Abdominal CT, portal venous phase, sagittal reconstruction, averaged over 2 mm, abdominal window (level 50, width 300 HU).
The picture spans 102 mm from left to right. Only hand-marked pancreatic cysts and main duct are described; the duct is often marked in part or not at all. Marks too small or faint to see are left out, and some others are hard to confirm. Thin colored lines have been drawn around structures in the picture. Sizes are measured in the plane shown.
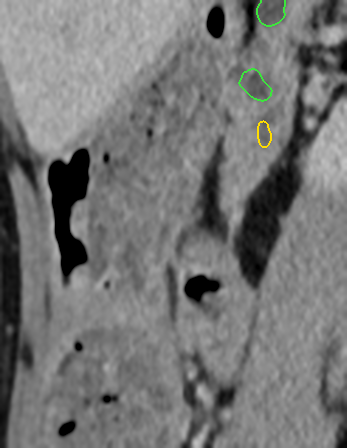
FINDINGS: The green outlines mark pancreatic cysts. The yellow outline marks the main pancreatic duct. This plane shows two cysts in the pancreas. They are listed from left to right on the picture. The first is about 10 by 6 mm. The second is about 9 x 8 mm. The second is cut off by the edge of the picture. The attenuation of the second is about 5 HU. The main pancreatic duct is cut across, about 3 mm in caliber.
Impression: Two pancreatic cysts in this view. Main duct up to about 3 mm wide where seen.